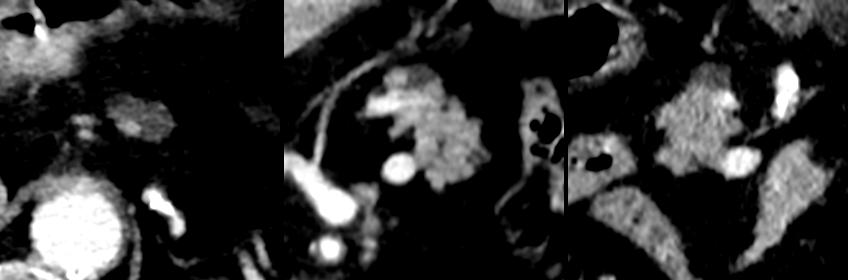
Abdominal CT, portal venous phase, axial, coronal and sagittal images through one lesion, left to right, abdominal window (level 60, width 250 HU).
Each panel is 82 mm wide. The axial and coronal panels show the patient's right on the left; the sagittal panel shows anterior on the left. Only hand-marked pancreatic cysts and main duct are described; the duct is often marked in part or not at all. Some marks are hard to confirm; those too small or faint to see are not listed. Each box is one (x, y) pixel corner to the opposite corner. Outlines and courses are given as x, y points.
Pancreatic cystic lesion, seen in three planes. Dimensions on these planes: 17 (transverse) x 13 (AP) x 8 (craniocaudal) mm. Its attenuation is about 10 HU. Position of the cyst on the axial panel: (112, 98) to (170, 142). Position of the cyst on the coronal panel: (405, 66) to (437, 88). Position of the cyst on the sagittal panel: (692, 63) to (731, 89).